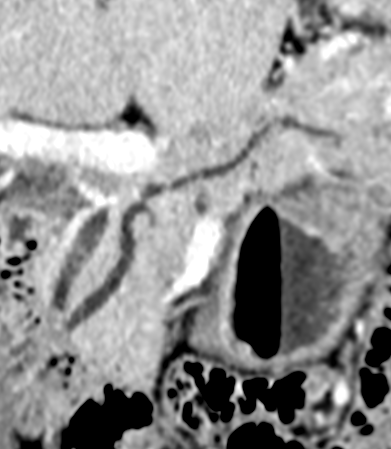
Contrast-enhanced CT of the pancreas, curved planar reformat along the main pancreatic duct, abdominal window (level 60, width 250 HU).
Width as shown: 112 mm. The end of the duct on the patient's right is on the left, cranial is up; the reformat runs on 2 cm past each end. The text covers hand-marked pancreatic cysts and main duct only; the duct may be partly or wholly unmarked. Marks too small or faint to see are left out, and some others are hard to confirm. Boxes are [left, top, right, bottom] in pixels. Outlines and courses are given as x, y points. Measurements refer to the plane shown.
FINDINGS: The main pancreatic duct can be followed for about 100 mm in one stretch, and one shorter segment is also cut; it is 2 to 4 mm in diameter. Course of the first duct segment: 69,328 116,275 136,209 196,174 255,139 322,133. Position of the second duct segment: (376, 134).
Summary: Main pancreatic duct up to about 4 mm in this view.